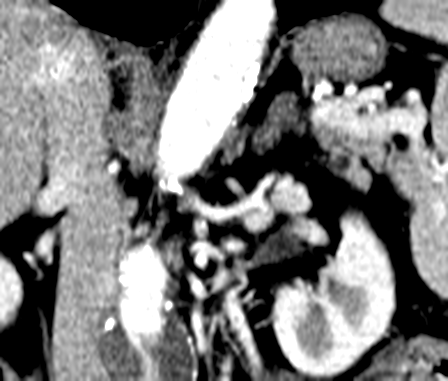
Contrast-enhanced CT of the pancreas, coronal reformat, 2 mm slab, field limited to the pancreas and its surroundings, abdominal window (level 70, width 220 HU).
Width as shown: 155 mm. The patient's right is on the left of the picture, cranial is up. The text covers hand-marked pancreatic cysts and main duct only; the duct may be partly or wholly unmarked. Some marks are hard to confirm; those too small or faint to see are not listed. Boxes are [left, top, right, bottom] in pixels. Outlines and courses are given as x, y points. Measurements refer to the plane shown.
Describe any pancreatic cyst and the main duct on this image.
A cystic lesion is seen in the pancreas; it measures about 6 x 4 mm here. Cyst at [337, 156, 348, 169].